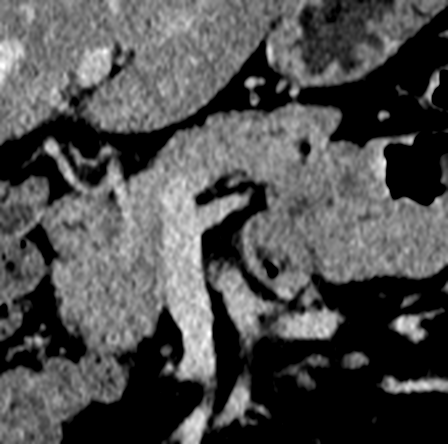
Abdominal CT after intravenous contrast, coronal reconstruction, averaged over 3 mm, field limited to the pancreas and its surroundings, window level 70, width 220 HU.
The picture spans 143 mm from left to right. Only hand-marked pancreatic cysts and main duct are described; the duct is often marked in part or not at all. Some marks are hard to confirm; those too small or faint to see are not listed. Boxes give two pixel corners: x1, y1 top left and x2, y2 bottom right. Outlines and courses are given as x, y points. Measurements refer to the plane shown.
FINDINGS: No pancreatic cyst is seen on this plane. The main pancreatic duct is cut across, about 2 mm wide. Main duct at (273, 133).
Conclusion: Main duct up to about 2 mm wide where seen.